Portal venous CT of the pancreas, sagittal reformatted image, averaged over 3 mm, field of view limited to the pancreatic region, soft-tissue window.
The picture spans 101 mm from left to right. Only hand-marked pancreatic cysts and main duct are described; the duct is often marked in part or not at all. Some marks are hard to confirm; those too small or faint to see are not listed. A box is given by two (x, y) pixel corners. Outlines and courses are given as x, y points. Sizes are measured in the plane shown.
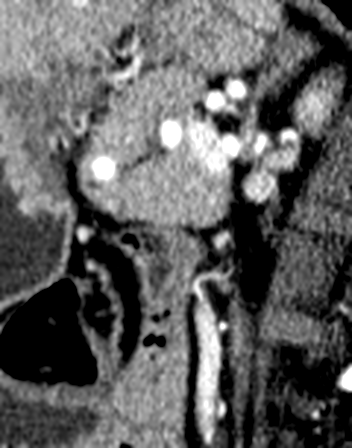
On this image: The main duct crosses this plane, about 3 mm wide. Main duct at (92, 185).
IMPRESSION: Main pancreatic duct up to about 3 mm in this view.